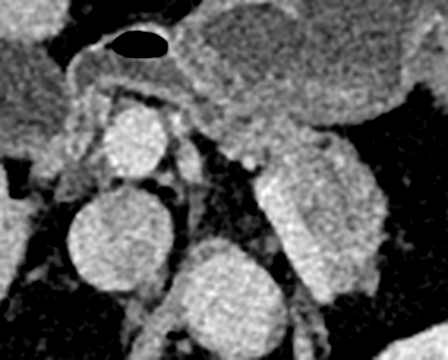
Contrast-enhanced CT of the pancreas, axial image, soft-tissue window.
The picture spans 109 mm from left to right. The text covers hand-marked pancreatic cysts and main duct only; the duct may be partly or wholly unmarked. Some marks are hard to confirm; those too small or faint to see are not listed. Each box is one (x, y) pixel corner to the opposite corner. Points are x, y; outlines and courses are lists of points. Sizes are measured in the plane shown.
- Cysts: A cystic lesion is seen in the pancreas; it measures about 4 mm here.
- Position: Cyst at (324, 143).
- Impression: 4 mm cystic lesion in the pancreas.